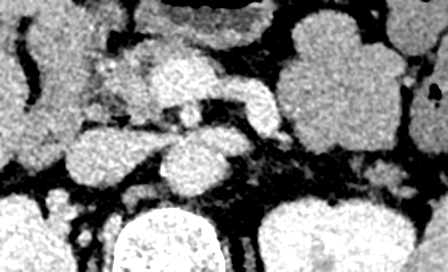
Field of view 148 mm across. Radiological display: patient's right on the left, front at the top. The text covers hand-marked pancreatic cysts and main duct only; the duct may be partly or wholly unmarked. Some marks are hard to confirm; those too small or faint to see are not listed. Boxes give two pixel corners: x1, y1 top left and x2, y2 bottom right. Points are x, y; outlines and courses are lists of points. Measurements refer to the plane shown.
Contrast-enhanced CT of the pancreas, axial slice, field limited to the pancreas and its surroundings, soft-tissue window.
Description: This slice does not pass through a cyst. The main duct crosses this plane, about 4 mm in diameter. Main duct at (145, 64).
Summary: Main duct up to about 4 mm wide where seen.